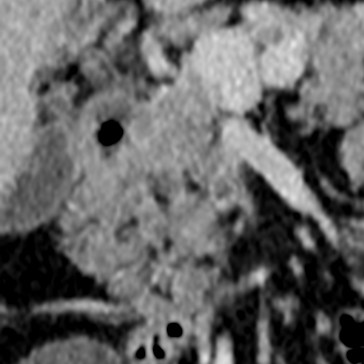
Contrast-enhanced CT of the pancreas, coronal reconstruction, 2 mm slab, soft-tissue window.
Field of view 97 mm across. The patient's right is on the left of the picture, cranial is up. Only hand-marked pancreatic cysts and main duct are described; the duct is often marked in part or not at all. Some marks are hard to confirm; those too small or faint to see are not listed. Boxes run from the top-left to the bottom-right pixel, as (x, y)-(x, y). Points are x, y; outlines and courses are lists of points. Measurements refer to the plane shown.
A cystic lesion is seen in the pancreas; it measures about 6 x 3 mm here. The main duct crosses this plane, about 3 mm in diameter. Cyst at (146, 172)-(168, 182). Main duct at (188, 125).